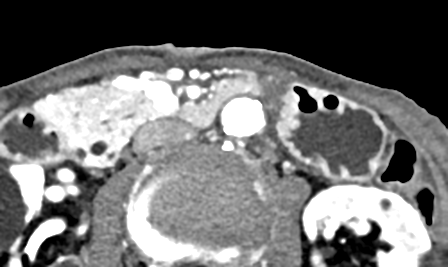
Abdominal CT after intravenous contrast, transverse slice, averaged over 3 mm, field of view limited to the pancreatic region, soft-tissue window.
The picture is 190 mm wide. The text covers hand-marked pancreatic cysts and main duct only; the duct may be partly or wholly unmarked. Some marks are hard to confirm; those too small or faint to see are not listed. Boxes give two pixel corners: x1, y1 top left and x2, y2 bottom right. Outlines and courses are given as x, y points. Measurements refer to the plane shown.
On this image: This slice does not pass through a cyst. The main pancreatic duct is cut across, about 5 mm in diameter. Position of the main duct: (98, 148).
IMPRESSION: Main duct up to about 5 mm wide where seen.